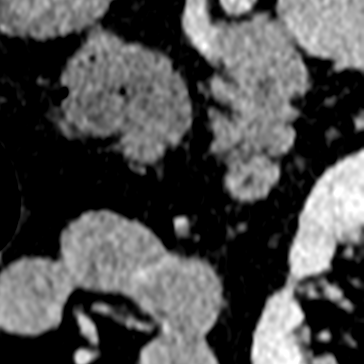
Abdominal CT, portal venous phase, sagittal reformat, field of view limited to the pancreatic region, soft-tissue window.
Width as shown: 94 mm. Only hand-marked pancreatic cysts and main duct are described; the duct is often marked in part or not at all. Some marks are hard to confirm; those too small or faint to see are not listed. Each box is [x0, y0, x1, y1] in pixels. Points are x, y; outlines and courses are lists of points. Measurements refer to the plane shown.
- Cysts: A cyst is seen in the pancreas; it measures about 4 mm here.
- Position: Cyst: (248, 180).
- Impression: 4 mm cyst in the pancreas.